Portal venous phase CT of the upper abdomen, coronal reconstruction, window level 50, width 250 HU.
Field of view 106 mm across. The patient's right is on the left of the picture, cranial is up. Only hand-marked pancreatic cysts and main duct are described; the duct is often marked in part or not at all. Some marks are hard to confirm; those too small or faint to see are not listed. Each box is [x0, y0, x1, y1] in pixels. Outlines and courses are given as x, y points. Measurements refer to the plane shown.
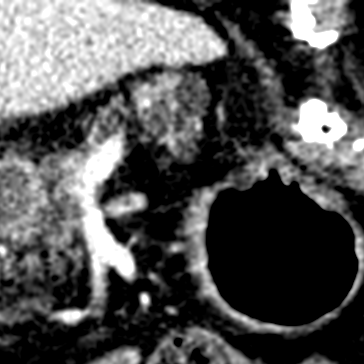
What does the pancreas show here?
A cystic lesion is seen in the pancreas; it measures about 1.2 x 1.0 cm here. Its attenuation is about 5 HU. Cyst at [174, 76, 208, 115].